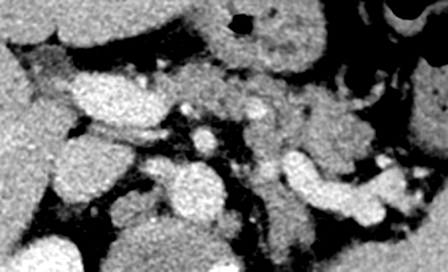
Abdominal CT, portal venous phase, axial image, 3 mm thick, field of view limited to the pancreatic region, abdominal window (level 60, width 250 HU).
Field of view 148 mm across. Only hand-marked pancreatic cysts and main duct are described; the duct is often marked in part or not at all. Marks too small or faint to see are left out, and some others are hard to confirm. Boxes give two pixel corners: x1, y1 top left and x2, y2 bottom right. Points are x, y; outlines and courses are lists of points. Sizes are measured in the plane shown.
- Cysts: This slice does not pass through a cyst.
- Main duct: The main duct is cut in two separate segments on this slice, about 4 mm wide.
- Position: First duct segment: (237, 87). The second duct segment runs through 251,92 275,108 278,124.
- Impression: Main pancreatic duct up to about 4 mm in this view.